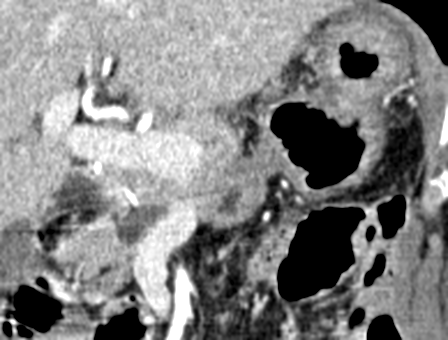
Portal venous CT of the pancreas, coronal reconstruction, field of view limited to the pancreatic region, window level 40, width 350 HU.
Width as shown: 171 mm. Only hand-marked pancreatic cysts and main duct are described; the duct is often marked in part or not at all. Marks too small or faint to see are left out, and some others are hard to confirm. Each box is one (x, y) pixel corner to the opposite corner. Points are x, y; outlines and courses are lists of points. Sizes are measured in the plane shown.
This plane shows a cystic lesion in the pancreas, about 22 by 10 mm. Its attenuation is about 15 HU. The main duct is cut in two separate segments on this plane, about 2 mm in diameter. Cyst at (116, 206) to (166, 241). Position of the first duct segment: (206, 143). Second duct segment: (214, 140).